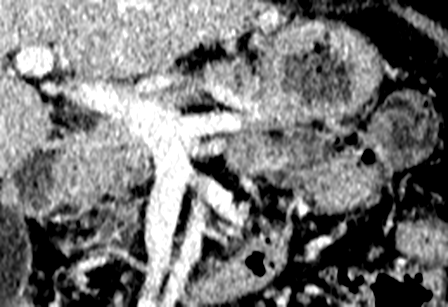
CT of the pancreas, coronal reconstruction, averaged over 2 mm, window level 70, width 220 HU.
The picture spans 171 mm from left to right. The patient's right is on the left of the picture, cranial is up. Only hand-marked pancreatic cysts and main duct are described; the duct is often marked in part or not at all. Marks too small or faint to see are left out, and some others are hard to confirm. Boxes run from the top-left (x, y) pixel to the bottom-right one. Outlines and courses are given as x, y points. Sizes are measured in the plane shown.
{"main duct": "The main pancreatic duct is cut across, about 3 mm in diameter.", "position": "Position of the main duct: (122, 147).", "impression": "Main duct up to about 3 mm wide where seen."}